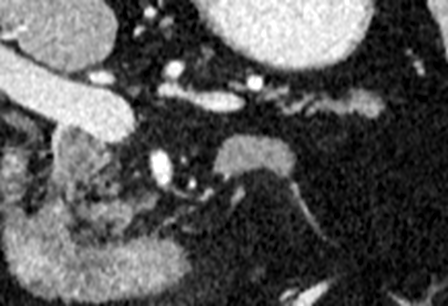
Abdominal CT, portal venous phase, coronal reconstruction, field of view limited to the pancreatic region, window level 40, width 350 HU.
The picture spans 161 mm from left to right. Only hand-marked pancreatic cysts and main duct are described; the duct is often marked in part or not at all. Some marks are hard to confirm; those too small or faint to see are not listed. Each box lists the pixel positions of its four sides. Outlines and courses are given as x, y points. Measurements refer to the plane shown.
Findings: There is a pancreatic cystic lesion, measuring about 9 by 4 mm on this plane. The main duct crosses this plane, about 2 mm wide. Outline of the cyst: (79, 156) (85, 157) (83, 162) (73, 175) (68, 175) (66, 172) (67, 166) (69, 163) (75, 161). Position of the main duct: (91, 165).
Summary: Cystic lesion in the pancreas. Main pancreatic duct up to about 2 mm in this view.